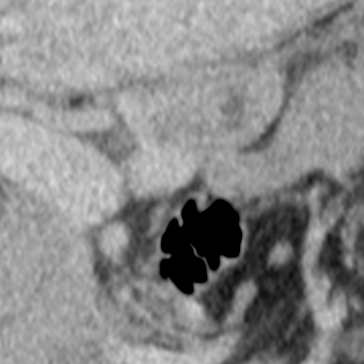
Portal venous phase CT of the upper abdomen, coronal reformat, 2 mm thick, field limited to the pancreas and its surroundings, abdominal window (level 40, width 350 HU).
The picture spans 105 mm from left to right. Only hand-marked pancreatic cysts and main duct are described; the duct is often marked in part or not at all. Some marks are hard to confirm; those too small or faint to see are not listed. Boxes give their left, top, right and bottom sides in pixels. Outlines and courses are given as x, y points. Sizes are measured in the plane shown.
- Cysts: A cystic lesion is seen in the pancreas; it measures about 12 x 9 mm here.
- Measurements: Its attenuation is about 35 HU; the surrounding tissue measures about 80 HU.
- Position: The edge of the cyst runs through (231, 89) (244, 94) (248, 99) (242, 112) (245, 125) (240, 130) (229, 129) (224, 124) (223, 117) (219, 111) (219, 106) (225, 100).
- Impression: Pancreatic cystic lesion, up to 12 mm.